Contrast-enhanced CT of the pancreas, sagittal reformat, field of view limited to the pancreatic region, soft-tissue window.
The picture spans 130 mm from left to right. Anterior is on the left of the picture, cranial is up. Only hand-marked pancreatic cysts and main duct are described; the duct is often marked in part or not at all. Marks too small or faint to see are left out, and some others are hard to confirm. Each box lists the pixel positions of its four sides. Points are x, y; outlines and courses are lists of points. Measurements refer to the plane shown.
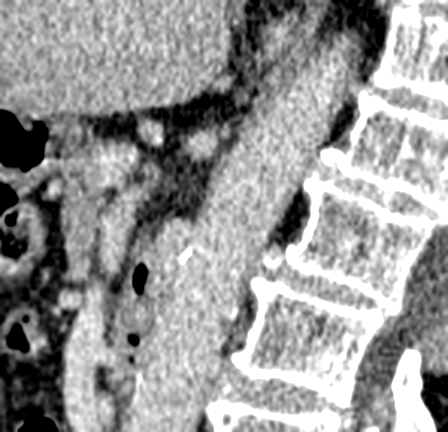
{"cysts": "No pancreatic cyst is seen on this plane.", "main duct": "The main pancreatic duct is cut across, about 3 mm in caliber.", "position": "Main duct: (82, 185).", "impression": "Main duct up to about 3 mm wide where seen."}